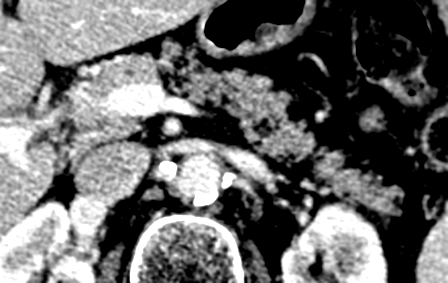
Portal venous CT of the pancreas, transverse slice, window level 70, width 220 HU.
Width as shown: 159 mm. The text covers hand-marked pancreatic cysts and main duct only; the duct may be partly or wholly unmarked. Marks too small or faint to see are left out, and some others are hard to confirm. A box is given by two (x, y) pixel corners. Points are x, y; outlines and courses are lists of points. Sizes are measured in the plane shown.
This slice does not pass through a cyst. The main duct is cut in two separate segments on this slice, about 3 mm wide. First duct segment: (128, 72). Position of the second duct segment: (272, 116).